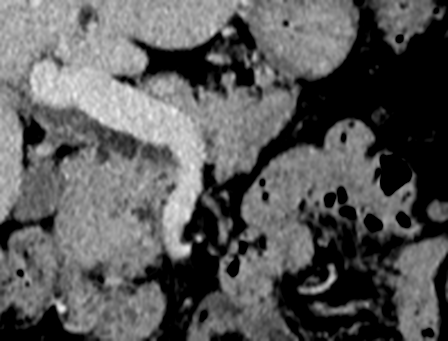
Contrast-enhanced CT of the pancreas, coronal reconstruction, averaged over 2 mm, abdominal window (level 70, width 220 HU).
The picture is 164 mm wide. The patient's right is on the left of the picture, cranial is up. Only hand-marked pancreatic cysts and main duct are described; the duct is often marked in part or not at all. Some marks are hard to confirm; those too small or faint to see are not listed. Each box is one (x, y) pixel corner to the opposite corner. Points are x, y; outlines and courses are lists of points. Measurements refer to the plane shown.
- Cysts: Pancreatic cystic lesion, about 25 x 9 mm in this plane.
- Measurements: Its attenuation is about 15 HU.
- Main duct: The main duct crosses this plane, about 2 mm in diameter.
- Position: The edge of the cyst runs through 110,131 124,131 144,143 164,145 168,152 168,159 166,161 157,163 145,162 137,158 126,159 116,151 111,143 107,141 106,135. Main duct: (139, 170).
- Impression: Cystic lesion in the pancreas. Main duct up to about 2 mm wide where seen.